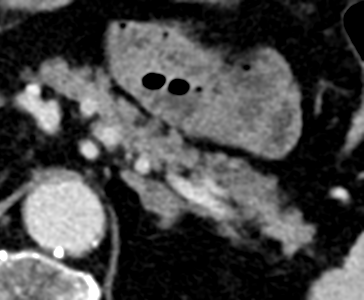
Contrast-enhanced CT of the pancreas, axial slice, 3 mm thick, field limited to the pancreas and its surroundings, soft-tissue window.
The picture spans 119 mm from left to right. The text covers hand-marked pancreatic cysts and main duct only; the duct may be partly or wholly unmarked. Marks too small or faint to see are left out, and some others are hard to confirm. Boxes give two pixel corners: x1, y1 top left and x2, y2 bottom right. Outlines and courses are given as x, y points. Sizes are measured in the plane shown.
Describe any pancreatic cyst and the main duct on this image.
A cystic lesion is seen in the pancreas; it measures about 8 x 4 mm here. Cyst: x1=264 y1=189 x2=285 y2=200.